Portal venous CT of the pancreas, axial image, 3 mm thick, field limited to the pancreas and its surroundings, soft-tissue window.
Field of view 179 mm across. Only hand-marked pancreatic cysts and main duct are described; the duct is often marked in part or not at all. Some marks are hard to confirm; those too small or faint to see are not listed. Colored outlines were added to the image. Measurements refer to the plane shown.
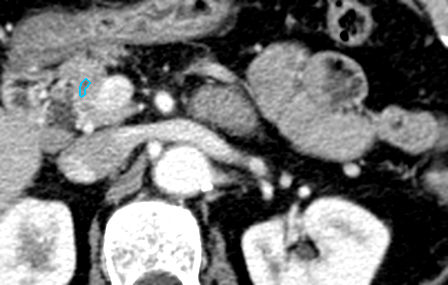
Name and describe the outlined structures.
The structure outlined in blue is the main pancreatic duct. This slice does not pass through a cyst. The main duct can be followed for about 7 mm on this slice, about 2 mm in caliber.